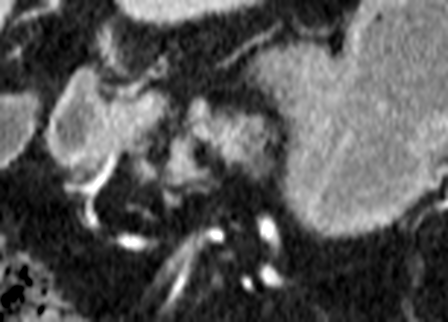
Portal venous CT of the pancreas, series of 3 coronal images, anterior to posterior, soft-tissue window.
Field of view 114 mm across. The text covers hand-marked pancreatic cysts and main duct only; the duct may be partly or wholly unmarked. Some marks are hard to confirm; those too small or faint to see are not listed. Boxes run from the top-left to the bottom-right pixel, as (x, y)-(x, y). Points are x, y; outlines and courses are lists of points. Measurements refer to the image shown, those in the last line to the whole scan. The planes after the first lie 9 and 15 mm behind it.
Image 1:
There is a pancreatic cystic lesion, measuring about 13 x 8 mm on this plane. Position of the cyst: (239, 127)-(270, 176).
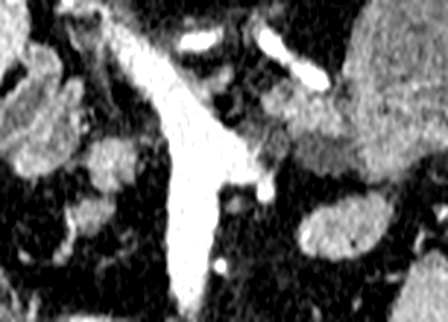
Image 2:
There is a pancreatic cystic lesion, measuring about 28 by 10 mm on this plane. Outline of the cyst: (258, 126) (283, 128) (294, 135) (317, 130) (325, 136) (336, 139) (349, 163) (338, 174) (329, 170) (319, 171) (305, 167) (297, 159) (298, 147) (294, 142) (268, 151) (263, 136) (248, 138) (242, 135) (245, 130).
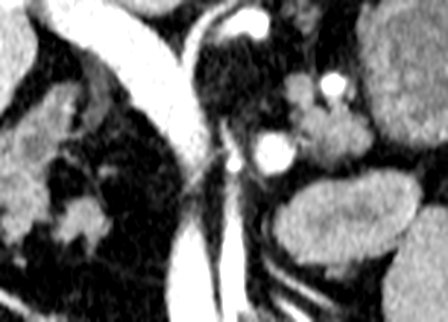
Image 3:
A cystic lesion is seen in the pancreas; it measures about 10 x 6 mm here. Cyst at (306, 141)-(342, 164).
Conclusion: Pancreatic cystic lesion, up to 34 mm.